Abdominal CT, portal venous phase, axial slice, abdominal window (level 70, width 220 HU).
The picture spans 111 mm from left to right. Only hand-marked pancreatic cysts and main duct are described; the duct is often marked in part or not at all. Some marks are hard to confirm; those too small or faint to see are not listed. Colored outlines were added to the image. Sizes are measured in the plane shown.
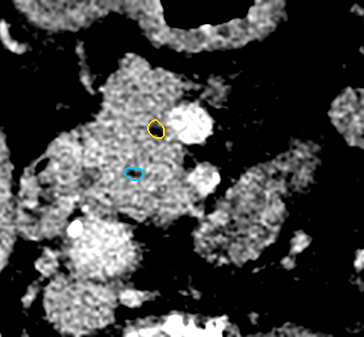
On this image: The structure outlined in yellow is a cystic lesion of the pancreas. The blue outline marks the main pancreatic duct. This slice shows a cyst in the pancreas, about 5 mm. The main pancreatic duct is cut across, about 4 mm wide.
Conclusion: Pancreatic cyst. Main pancreatic duct up to about 4 mm in this view.